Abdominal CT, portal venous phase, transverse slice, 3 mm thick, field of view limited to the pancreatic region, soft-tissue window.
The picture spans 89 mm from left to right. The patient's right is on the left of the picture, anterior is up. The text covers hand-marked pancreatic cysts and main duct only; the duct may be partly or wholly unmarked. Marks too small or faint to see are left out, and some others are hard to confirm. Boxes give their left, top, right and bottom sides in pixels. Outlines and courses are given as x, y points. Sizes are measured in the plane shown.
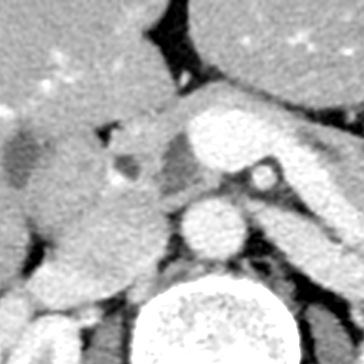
On this image: There is a pancreatic cystic lesion, measuring about 1.7 x 1.1 cm on this slice. It measures about 45 HU. An 11 mm stretch of the main pancreatic duct lies in the plane, about 3 mm in caliber. Cyst: left=155, top=132, right=203, bottom=198. Course of the main duct: (305, 137) (333, 154).
Summary: Cystic lesion in the pancreas. Main duct up to about 3 mm wide where seen.